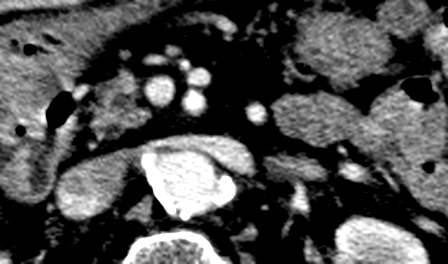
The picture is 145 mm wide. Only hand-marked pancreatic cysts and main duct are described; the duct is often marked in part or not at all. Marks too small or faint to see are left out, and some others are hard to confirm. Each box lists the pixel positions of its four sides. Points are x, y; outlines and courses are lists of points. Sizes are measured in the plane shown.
Portal venous CT of the pancreas, axial image, 3 mm slab, field of view limited to the pancreatic region, soft-tissue window.
- Main duct: The main duct crosses this plane, about 4 mm in diameter.
- Position: Main duct: (119, 100).
- Impression: Main duct up to about 4 mm wide where seen.